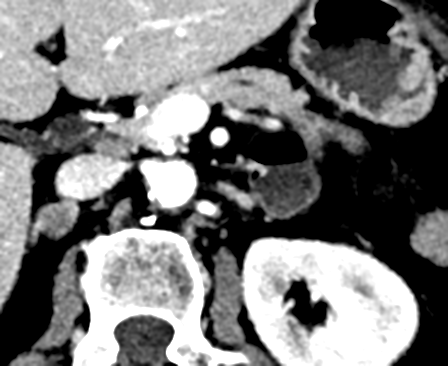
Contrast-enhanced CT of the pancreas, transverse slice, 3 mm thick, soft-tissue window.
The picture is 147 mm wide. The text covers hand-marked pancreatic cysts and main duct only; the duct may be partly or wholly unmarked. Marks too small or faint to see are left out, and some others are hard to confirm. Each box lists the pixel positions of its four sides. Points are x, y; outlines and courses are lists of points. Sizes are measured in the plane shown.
The main duct crosses this plane, about 2 mm wide. Main duct at (242, 82).